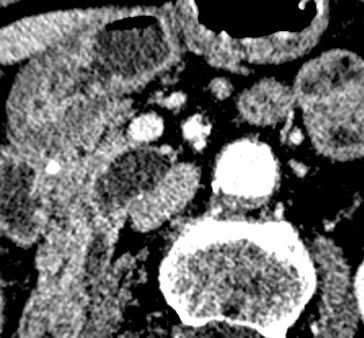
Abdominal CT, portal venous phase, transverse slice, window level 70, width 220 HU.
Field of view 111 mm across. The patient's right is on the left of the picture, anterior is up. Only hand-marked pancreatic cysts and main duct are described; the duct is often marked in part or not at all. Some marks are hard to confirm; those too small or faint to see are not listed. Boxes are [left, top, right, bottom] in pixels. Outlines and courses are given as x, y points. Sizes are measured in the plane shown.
Pancreatic cyst, about 2.5 x 1.4 cm in this plane. Its attenuation is about 10 HU. It lies about 4 mm from the main duct. The main duct crosses this plane, about 3 mm in caliber. Position of the cyst: [96, 148, 170, 203]. Main duct at (88, 211).